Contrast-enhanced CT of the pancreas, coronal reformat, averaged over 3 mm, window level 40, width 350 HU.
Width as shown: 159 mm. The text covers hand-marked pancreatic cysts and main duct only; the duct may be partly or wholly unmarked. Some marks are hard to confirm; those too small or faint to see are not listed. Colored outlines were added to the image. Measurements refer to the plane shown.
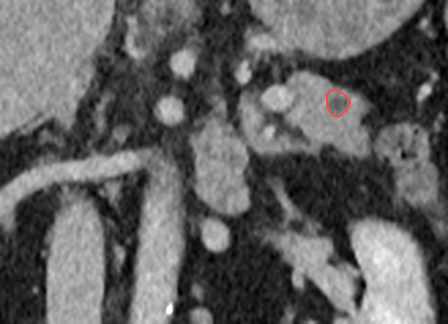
The structure outlined in red is a cystic lesion of the pancreas. Pancreatic cyst, about 9 x 8 mm in this plane. It measures about 5 HU, against about 70 HU in the tissue around it.